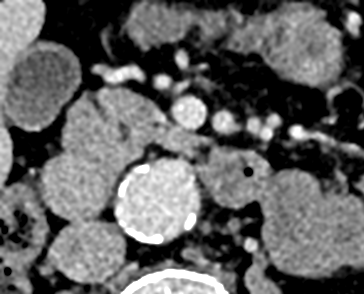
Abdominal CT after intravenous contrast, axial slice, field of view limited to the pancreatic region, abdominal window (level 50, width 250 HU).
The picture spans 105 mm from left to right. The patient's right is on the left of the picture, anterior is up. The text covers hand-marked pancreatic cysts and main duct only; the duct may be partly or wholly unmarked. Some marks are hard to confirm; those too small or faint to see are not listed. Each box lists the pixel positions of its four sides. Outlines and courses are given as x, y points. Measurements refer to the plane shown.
Description: A cyst is seen in the pancreas; it measures about 6 by 3 mm here. Cyst: left=118, top=121, right=129, bottom=141.
IMPRESSION: Pancreatic cyst, up to 6 mm.